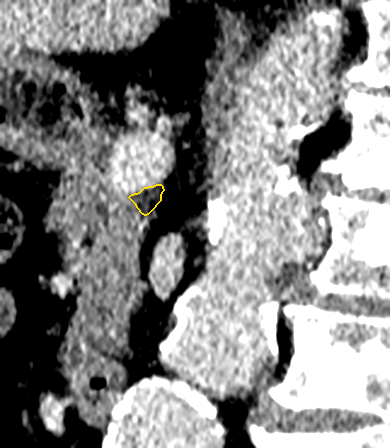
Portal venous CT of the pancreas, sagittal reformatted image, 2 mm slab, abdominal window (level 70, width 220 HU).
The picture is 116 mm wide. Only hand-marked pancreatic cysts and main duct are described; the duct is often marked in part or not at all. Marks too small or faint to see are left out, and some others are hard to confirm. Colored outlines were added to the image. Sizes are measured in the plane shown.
On this image: The yellow outline marks a pancreatic cyst. Pancreatic cystic lesion, about 10 by 7 mm in this plane.
Summary: Pancreatic cystic lesion.